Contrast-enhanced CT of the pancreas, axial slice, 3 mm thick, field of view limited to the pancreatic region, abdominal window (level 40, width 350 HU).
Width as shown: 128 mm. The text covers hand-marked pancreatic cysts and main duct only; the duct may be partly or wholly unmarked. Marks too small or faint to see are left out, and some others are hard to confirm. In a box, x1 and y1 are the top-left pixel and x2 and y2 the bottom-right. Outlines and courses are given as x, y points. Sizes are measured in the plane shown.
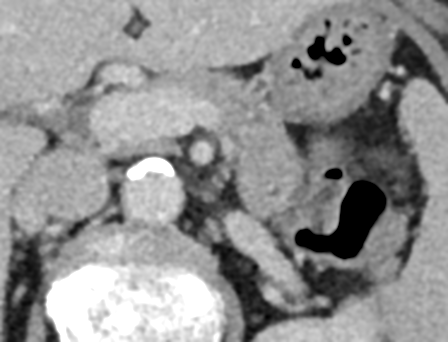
Description: The main duct is cut in two separate segments on this slice, about 2 mm in caliber. First duct segment: (245, 107). Second duct segment at (258, 117).
Conclusion: Main pancreatic duct up to about 2 mm in this view.